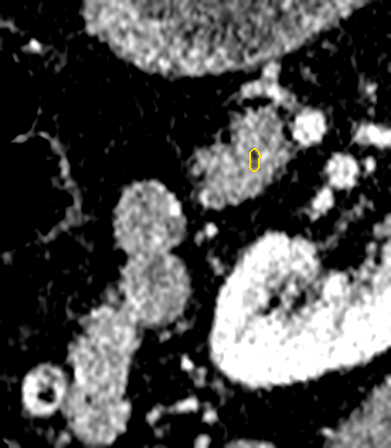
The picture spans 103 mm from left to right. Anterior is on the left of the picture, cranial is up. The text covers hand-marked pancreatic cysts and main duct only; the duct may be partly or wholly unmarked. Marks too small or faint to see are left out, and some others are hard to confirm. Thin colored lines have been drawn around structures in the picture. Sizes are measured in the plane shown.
CT of the pancreas, sagittal reformat, field limited to the pancreas and its surroundings, window level 50, width 250 HU.
On this image: The yellow outline marks a pancreatic cyst. This plane shows a cyst in the pancreas, about 5 mm.
Conclusion: 5 mm cyst in the pancreas.